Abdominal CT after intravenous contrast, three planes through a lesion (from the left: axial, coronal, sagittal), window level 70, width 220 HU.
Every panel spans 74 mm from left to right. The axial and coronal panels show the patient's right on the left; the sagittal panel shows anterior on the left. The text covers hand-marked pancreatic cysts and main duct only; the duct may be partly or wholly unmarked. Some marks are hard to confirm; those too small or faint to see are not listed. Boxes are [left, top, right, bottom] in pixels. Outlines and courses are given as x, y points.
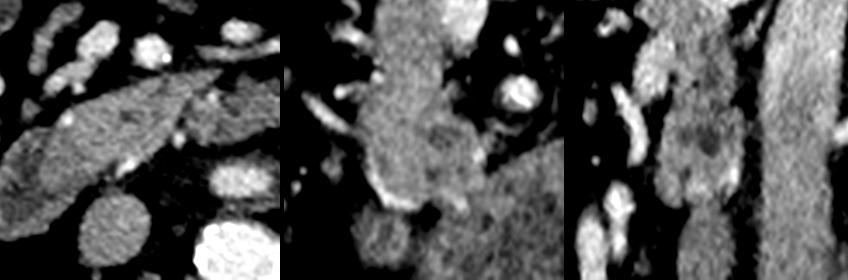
- Lesion: The three planes cross in a pancreatic cyst. Dimensions on these planes: 5 (transverse) x 4 (AP) x 6 (craniocaudal) mm. Two further cysts are also in view.
- Main duct: The main duct can be seen on the sagittal panel, about 5 mm in caliber.
- Position: Cyst on the axial panel: [119, 110, 137, 122]. Cyst on the coronal panel: [424, 167, 442, 188]. Position of the cyst on the sagittal panel: [678, 166, 691, 189].
- Impression: Pancreatic cyst, up to 6 mm.